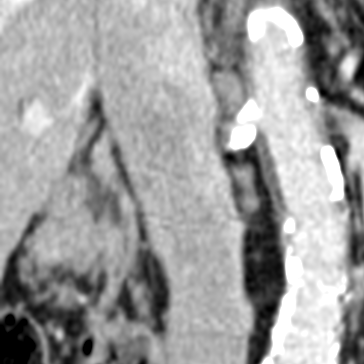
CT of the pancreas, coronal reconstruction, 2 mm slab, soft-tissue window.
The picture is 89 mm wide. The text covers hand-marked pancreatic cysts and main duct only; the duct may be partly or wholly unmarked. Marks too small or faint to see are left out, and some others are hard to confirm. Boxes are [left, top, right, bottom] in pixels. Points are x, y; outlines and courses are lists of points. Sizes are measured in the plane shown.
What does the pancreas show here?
A cystic lesion is seen in the pancreas; it measures about 11 x 7 mm here. Its attenuation is about 15 HU; the surrounding tissue measures about 90 HU. Cyst at [87, 184, 118, 221].